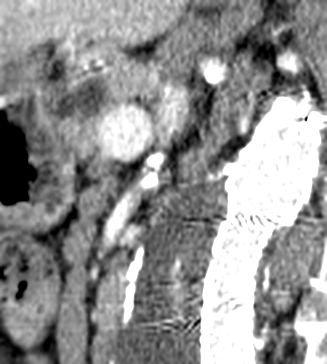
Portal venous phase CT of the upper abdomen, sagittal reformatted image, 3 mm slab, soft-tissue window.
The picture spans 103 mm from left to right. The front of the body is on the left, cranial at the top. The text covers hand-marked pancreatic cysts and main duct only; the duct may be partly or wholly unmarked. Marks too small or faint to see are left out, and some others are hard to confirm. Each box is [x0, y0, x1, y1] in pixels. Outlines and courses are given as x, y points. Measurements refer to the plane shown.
{"cysts": "Pancreatic cystic lesion, about 19 by 13 mm in this plane.", "measurements": "Its attenuation is about 20 HU; the surrounding tissue measures about 90 HU.", "position": "Position of the cyst: [52, 79, 106, 124].", "impression": "Pancreatic cystic lesion."}